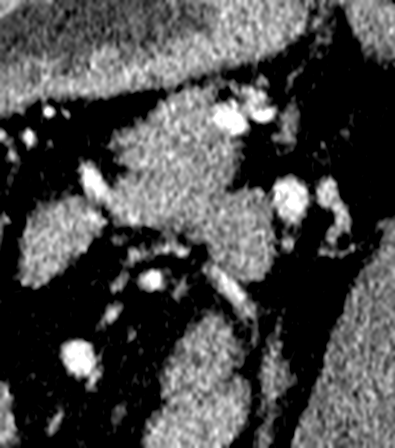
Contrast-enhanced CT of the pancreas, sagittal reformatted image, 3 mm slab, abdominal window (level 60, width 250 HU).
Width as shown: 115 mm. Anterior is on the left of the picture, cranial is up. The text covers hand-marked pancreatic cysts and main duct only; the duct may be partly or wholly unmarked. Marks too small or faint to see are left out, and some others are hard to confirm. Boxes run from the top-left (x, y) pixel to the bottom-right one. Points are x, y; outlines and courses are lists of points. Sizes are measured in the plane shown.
Description: No pancreatic cyst is seen on this plane. The main duct crosses this plane, about 3 mm in diameter. Main duct at (175, 141).
IMPRESSION: Main duct up to about 3 mm wide where seen.